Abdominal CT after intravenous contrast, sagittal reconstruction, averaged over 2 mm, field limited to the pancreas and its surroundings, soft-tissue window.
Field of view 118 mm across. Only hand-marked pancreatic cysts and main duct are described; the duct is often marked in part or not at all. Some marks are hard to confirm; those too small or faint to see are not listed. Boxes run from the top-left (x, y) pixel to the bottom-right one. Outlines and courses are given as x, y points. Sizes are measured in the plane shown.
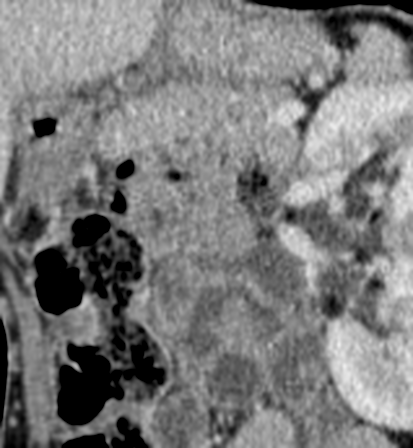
No pancreatic cyst is seen on this plane. The main pancreatic duct is cut across, about 2 mm in caliber. Main duct: (230, 114).